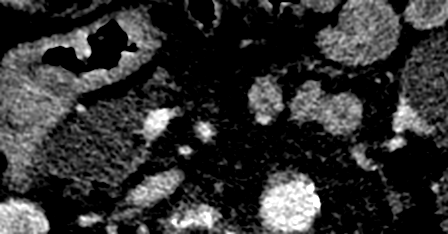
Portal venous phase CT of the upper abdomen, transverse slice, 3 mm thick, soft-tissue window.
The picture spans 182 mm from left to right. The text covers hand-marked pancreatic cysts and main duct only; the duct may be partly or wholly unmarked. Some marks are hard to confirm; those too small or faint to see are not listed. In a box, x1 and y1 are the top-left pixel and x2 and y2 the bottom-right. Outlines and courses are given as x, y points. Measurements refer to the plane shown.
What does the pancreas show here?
There is a pancreatic cystic lesion, measuring about 45 x 31 mm on this slice. It measures about 0 HU. The edge of the cyst runs through 126,96 133,98 135,110 141,116 141,125 132,138 135,148 134,158 130,164 130,168 120,179 98,181 91,177 85,180 67,178 43,161 39,152 46,136 61,126 70,123 79,114 97,103.